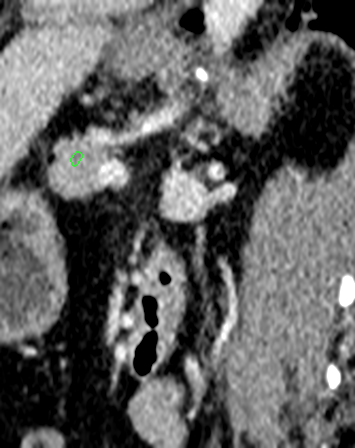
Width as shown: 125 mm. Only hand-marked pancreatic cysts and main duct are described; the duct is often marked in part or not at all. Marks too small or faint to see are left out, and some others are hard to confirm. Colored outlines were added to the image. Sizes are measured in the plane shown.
Contrast-enhanced CT of the pancreas, sagittal reformatted image, 2 mm thick, field of view limited to the pancreatic region, abdominal window (level 50, width 300 HU).
- Outlines: The structure outlined in green is the main pancreatic duct.
- Cysts: This plane does not pass through a cyst.
- Main duct: The main pancreatic duct is cut across, about 3 mm in diameter.
- Impression: Main duct up to about 3 mm wide where seen.